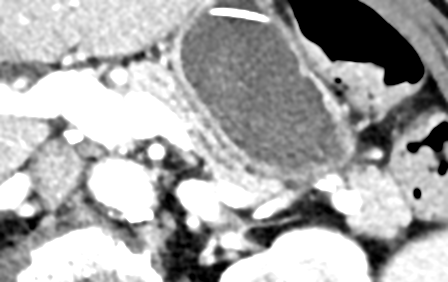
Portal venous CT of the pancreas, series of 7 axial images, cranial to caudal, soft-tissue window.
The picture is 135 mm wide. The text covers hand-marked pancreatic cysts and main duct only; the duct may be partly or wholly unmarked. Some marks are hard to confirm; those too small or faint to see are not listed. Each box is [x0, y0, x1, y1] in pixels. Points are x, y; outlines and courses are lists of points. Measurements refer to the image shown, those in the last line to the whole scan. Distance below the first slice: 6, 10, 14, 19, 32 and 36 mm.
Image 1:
No pancreatic cyst is seen on this slice. The main duct is cut in three separate segments on this slice, about 3 mm in caliber. Position of the first duct segment: (155, 79). Second duct segment: (202, 139). Third duct segment: (218, 159).
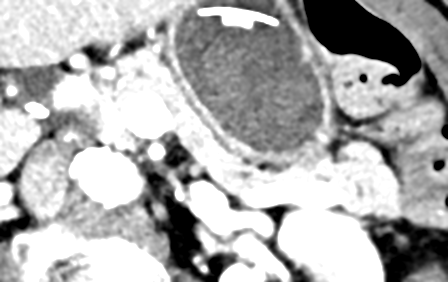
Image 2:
No pancreatic cyst is seen on this slice. The main pancreatic duct meets this plane in two places, about 2 mm in diameter. First duct segment: (138, 74). Second duct segment at (245, 174).
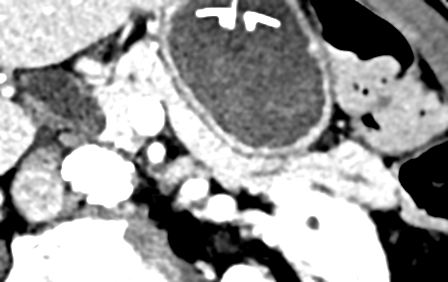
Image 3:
This slice does not pass through a cyst. The main duct is cut in three separate segments on this slice, about 3 mm in diameter. Position of the first duct segment: (132, 77). The second duct segment runs through 258,174 275,171. Position of the third duct segment: (358, 178).
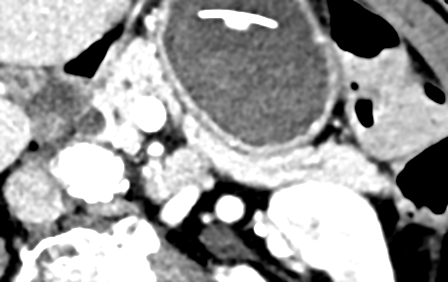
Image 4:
This slice does not pass through a cyst. The main pancreatic duct meets this plane in three places, about 2 mm in diameter. Position of the first duct segment: (116, 115). Second duct segment: (126, 84). Third duct segment at (308, 165).
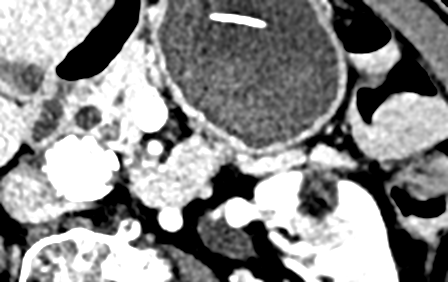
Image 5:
Pancreatic cystic lesion, about 5 mm in this plane. The main pancreatic duct is cut across, about 3 mm wide. Cyst: [100, 126, 114, 140]. Main duct: (119, 99).
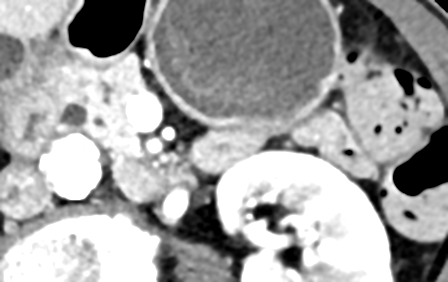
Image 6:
A cystic lesion is seen in the pancreas; it measures about 6 by 3 mm here. Cyst: [102, 84, 112, 102].
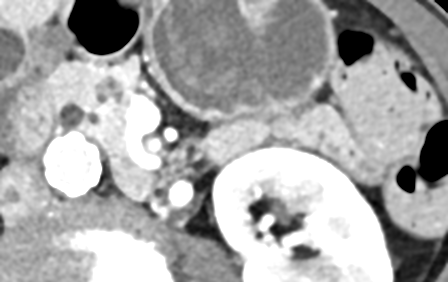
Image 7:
This slice shows a cystic lesion in the pancreas, about 9 mm. It measures about 105 HU. Cyst: [95, 77, 122, 103].
Impression: Two cystic lesions of the pancreas, the largest 16 mm. The main duct measures up to about 3 mm.